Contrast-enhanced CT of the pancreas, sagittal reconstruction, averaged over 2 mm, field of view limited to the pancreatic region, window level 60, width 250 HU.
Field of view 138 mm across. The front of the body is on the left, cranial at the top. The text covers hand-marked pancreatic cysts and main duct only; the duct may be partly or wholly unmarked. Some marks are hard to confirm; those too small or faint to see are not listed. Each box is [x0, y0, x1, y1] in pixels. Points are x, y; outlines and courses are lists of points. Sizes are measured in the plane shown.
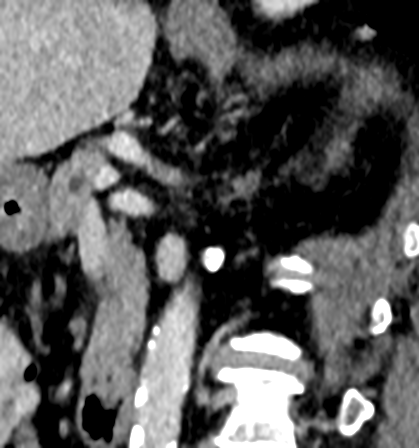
- Cysts: This plane does not pass through a cyst.
- Main duct: The main duct crosses this plane, about 4 mm in caliber.
- Position: Main duct at (76, 183).
- Impression: Main duct up to about 4 mm wide where seen.